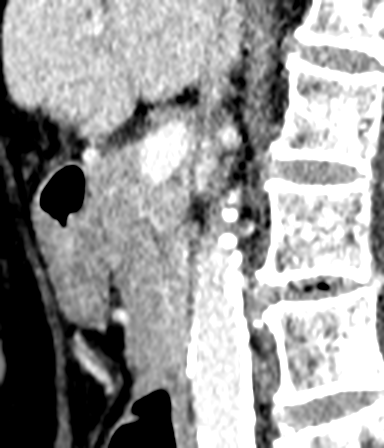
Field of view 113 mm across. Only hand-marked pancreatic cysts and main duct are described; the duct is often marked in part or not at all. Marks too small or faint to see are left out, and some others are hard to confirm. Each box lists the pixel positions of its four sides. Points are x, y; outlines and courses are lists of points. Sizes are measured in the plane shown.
Abdominal CT, portal venous phase, sagittal reconstruction, 3 mm slab, field limited to the pancreas and its surroundings, abdominal window (level 60, width 250 HU).
On this image: No pancreatic cyst is seen on this plane. The main pancreatic duct is cut across, about 3 mm wide. Position of the main duct: (158, 240).
IMPRESSION: Main duct up to about 3 mm wide where seen.